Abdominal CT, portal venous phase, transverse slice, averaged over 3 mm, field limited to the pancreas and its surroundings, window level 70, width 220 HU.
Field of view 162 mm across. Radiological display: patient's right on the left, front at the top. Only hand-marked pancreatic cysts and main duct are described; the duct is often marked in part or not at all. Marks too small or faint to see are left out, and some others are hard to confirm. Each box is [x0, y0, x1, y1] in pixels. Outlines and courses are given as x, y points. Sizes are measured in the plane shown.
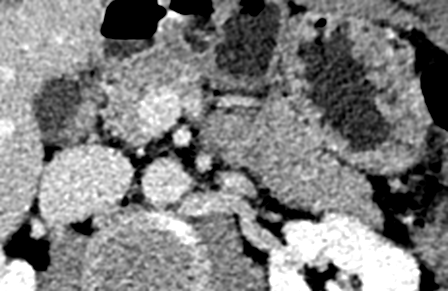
The main duct crosses this plane, about 3 mm wide. Main duct at (142, 89).